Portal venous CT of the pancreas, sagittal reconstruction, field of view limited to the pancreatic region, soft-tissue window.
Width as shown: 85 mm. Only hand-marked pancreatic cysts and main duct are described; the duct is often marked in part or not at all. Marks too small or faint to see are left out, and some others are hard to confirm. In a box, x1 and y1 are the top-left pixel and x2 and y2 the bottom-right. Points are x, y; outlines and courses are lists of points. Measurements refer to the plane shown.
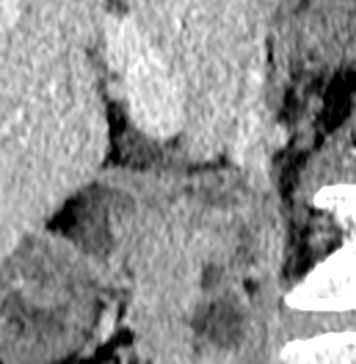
- Cysts: Pancreatic cyst, about 15 x 14 mm in this plane.
- Measurements: It measures about 20 HU, against about 80 HU in the tissue around it.
- Position: Cyst at x1=190 y1=293 x2=243 y2=351.
- Impression: Cyst in the pancreas.